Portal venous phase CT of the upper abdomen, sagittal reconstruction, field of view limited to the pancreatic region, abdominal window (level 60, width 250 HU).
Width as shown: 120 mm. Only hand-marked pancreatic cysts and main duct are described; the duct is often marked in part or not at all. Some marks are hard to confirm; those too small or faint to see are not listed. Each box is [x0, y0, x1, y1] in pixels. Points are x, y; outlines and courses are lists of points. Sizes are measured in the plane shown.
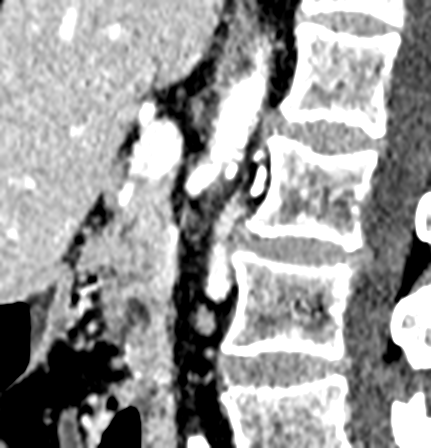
On this image: A cystic lesion is seen in the pancreas; it measures about 13 by 7 mm here. The main pancreatic duct is cut across, about 3 mm in diameter. The edge of the cyst runs through 130,298 135,298 144,305 148,322 145,324 138,320 125,331 125,338 121,343 119,331. Main duct at (125, 229).
IMPRESSION: Cystic lesion in the pancreas. Main pancreatic duct up to about 3 mm in this view.